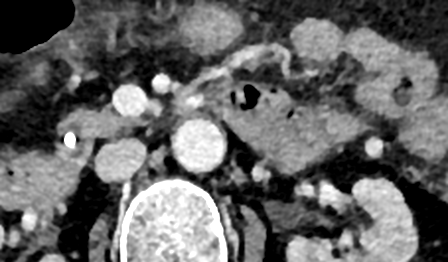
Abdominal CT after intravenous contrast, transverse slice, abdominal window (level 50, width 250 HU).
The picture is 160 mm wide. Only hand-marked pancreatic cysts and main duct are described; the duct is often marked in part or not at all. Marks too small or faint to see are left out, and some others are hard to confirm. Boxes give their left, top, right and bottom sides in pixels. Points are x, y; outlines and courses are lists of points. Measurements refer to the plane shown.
Findings: This slice shows a cystic lesion in the pancreas, about 4 mm. Position of the cyst: (74, 127).
Summary: Cystic lesion in the pancreas.